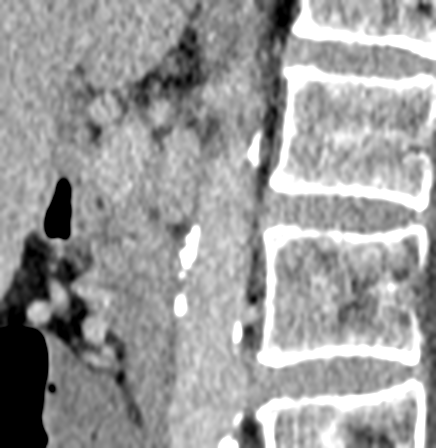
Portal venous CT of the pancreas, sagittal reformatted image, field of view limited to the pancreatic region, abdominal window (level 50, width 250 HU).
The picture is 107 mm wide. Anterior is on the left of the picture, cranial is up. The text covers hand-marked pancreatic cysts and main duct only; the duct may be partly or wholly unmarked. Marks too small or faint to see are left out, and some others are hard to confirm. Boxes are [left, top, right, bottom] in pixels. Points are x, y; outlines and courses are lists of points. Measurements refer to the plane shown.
- Cysts: No pancreatic cyst is seen on this plane.
- Main duct: The main pancreatic duct meets this plane in two places, about 2 mm wide.
- Position: First duct segment: (101, 207). Second duct segment: (104, 223).
- Impression: Main pancreatic duct up to about 2 mm in this view.